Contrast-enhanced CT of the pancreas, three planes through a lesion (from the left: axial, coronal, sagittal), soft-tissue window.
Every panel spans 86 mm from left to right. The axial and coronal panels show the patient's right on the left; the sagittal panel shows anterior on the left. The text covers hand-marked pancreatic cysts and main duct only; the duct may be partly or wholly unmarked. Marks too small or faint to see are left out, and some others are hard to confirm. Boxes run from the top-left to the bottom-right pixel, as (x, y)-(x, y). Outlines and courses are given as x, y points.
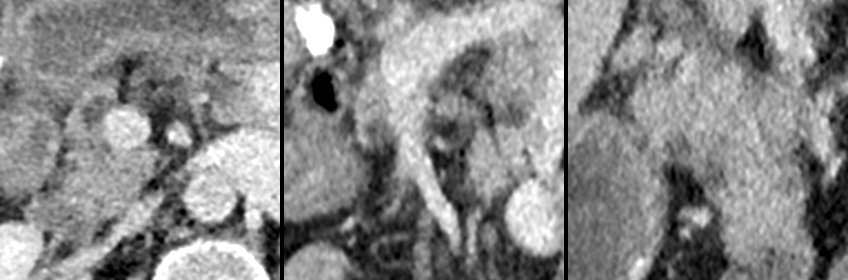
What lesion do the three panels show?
Pancreatic cystic lesion, seen in three planes. On these planes it measures about 8 mm transverse, 10 mm anteroposterior and 9 mm craniocaudal. Part of it lies outside these three planes; its longest dimension is about 21 mm. The edge of the cyst on the axial panel runs through (96, 96) (105, 96) (107, 100) (107, 109) (99, 121) (87, 128) (83, 121) (82, 111) (83, 108). Outline of the cyst on the coronal panel: (378, 116) (383, 117) (391, 130) (392, 135) (385, 141) (376, 142) (368, 136) (366, 130) (373, 119). The edge of the cyst on the sagittal panel runs through (678, 131) (681, 132) (689, 142) (690, 149) (689, 151) (672, 158) (664, 149) (664, 145) (671, 135).